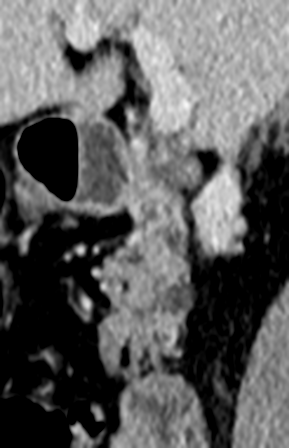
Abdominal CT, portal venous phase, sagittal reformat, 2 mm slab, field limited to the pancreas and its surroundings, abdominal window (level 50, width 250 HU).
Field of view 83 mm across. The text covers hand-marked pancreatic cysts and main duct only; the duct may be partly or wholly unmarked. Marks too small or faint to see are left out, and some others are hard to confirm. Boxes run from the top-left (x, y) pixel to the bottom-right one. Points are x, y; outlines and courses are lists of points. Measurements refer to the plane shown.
Description: There is a pancreatic cystic lesion, measuring about 8 mm on this plane. Its attenuation is about 5 HU. Outline of the cyst: 176,287 189,288 192,295 192,306 190,310 173,311 169,308 167,296.
Impression: Pancreatic cystic lesion.